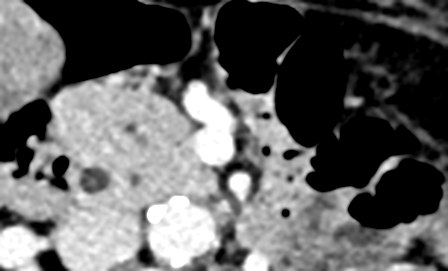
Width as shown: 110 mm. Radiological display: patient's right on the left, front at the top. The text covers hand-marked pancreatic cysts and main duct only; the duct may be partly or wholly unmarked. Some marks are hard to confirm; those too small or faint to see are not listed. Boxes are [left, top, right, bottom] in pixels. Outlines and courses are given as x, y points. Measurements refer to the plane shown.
Abdominal CT after intravenous contrast, transverse slice, 3 mm slab, window level 50, width 250 HU.
Description: No pancreatic cyst is seen on this slice. The main duct crosses this plane, about 3 mm in caliber. Main duct: (134, 178).
Summary: Main duct up to about 3 mm wide where seen.